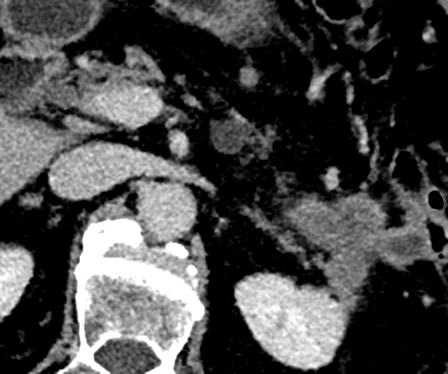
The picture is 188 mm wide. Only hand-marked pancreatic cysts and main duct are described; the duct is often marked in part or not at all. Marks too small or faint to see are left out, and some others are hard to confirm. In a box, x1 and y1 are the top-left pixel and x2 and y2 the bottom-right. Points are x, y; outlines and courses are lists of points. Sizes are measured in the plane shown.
CT of the pancreas, axial image, 3 mm slab, field limited to the pancreas and its surroundings, window level 60, width 250 HU.
Description: This slice shows a cystic lesion in the pancreas, about 1.6 x 1.5 cm. It measures about 5 HU. Outline of the cyst: 223,119 234,120 243,126 245,130 245,141 242,147 235,153 221,152 217,150 212,143 211,135 213,129 217,123.
Conclusion: Cystic lesion in the pancreas.